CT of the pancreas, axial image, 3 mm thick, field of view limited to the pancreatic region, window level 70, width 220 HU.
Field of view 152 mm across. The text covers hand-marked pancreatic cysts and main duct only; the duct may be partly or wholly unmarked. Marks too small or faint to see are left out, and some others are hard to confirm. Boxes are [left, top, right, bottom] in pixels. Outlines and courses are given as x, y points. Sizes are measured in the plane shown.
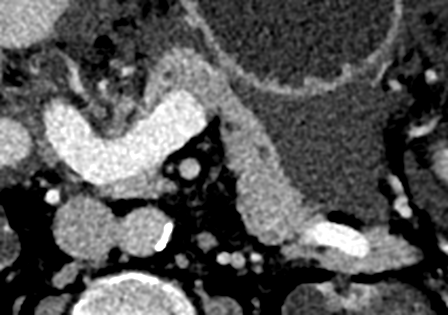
{"main duct": "The main duct is cut in two separate segments on this slice, about 3 mm in diameter.", "position": "First duct segment at (169, 74). Position of the second duct segment: (262, 151).", "impression": "Main pancreatic duct up to about 3 mm in this view."}